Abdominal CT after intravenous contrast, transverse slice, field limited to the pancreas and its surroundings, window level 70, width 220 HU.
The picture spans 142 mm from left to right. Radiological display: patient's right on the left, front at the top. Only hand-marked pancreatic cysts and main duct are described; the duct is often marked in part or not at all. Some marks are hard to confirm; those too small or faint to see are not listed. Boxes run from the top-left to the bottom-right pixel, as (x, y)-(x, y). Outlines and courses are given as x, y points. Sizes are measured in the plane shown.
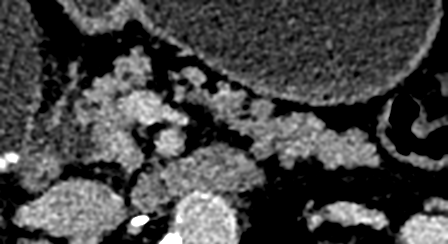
Description: Pancreatic cystic lesion, about 4 mm in this plane. It lies about 3 mm from the main duct. The main pancreatic duct is cut across, about 3 mm wide. Cyst at (126, 76). Main duct: (118, 94).
Impression: Pancreatic cystic lesion. Main duct up to about 3 mm wide where seen.